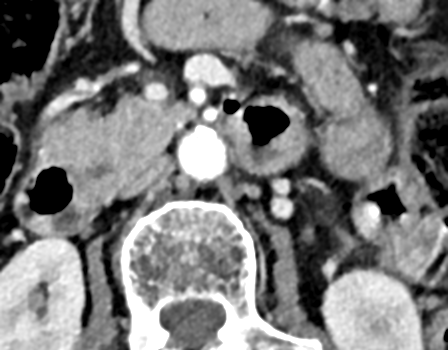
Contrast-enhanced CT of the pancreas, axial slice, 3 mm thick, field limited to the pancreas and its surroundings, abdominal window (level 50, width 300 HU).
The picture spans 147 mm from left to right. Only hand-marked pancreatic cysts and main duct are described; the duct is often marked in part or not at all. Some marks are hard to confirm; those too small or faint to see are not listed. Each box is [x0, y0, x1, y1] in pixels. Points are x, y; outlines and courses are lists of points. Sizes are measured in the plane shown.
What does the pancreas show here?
No pancreatic cyst is seen on this slice. The main duct crosses this plane, about 3 mm in caliber. Position of the main duct: (101, 170).